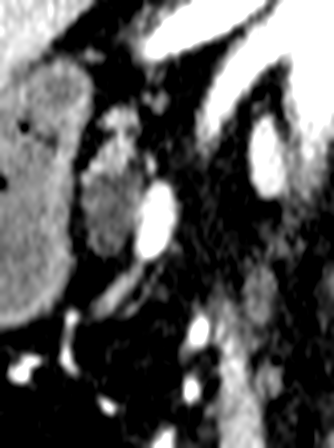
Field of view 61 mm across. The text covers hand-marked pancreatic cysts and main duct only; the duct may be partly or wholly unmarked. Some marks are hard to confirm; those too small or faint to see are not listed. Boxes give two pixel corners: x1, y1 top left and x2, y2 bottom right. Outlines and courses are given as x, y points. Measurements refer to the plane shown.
Abdominal CT, portal venous phase, sagittal reformatted image, 2 mm thick, field limited to the pancreas and its surroundings, soft-tissue window.
FINDINGS: A cyst is seen in the pancreas; it measures about 16 by 11 mm here. Its attenuation is about 15 HU. The edge of the cyst runs through 106,168 136,174 141,177 145,187 134,198 134,214 126,236 119,249 109,255 98,251 90,243 89,208 82,197 88,183.
Conclusion: Cyst in the pancreas.